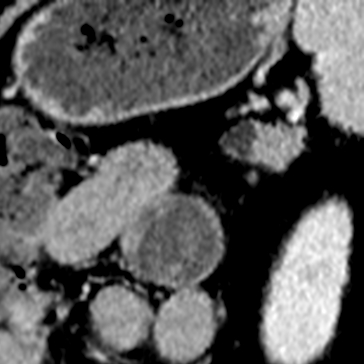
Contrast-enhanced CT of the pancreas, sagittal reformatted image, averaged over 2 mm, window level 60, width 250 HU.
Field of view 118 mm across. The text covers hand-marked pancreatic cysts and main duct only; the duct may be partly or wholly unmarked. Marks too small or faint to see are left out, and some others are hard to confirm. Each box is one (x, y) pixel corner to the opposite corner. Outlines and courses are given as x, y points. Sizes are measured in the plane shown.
FINDINGS: There is a pancreatic cystic lesion, measuring about 12 x 9 mm on this plane. It measures about -5 HU. Outline of the cyst: 243,121 248,121 252,124 255,130 255,137 250,147 242,156 234,148 227,145 226,136 230,129.
Summary: Pancreatic cystic lesion, up to 12 mm.